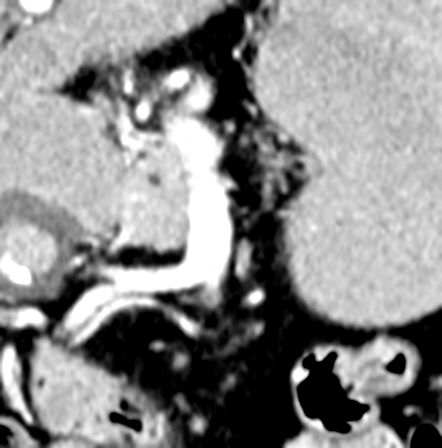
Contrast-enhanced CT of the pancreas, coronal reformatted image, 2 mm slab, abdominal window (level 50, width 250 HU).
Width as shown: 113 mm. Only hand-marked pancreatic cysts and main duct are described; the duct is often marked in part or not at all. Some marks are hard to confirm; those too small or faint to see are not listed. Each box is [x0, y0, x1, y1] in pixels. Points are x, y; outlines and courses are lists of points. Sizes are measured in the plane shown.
Findings: No pancreatic cyst is seen on this plane. The main duct crosses this plane, about 3 mm in diameter. Position of the main duct: (154, 180).
Impression: Main pancreatic duct up to about 3 mm in this view.